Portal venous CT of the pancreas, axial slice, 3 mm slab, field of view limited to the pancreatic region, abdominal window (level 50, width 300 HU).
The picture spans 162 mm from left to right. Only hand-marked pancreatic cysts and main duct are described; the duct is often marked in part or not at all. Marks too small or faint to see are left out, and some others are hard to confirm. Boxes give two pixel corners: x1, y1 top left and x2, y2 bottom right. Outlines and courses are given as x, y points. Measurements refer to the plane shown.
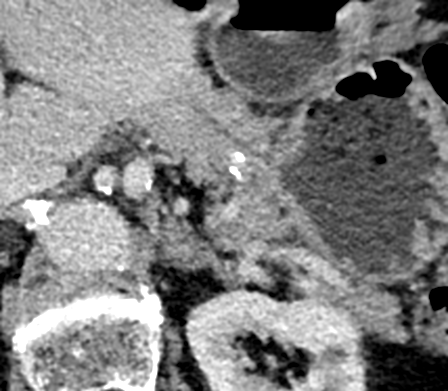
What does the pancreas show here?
This slice does not pass through a cyst. The main duct is cut in two separate segments on this slice, 2 to 4 mm in caliber. First duct segment at (194, 106). Course of the second duct segment: 209,120 228,135.